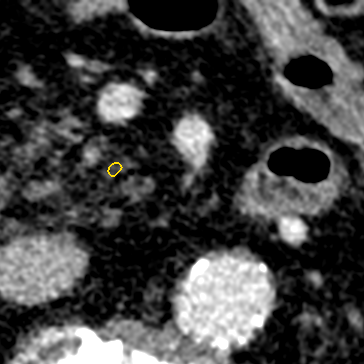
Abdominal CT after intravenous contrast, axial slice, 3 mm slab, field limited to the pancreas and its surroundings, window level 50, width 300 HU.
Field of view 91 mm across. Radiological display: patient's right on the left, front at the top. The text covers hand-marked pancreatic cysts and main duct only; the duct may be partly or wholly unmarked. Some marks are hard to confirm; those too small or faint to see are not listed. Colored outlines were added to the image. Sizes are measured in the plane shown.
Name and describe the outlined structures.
The yellow outline marks a pancreatic cyst. Pancreatic cystic lesion, about 3 mm in this plane.